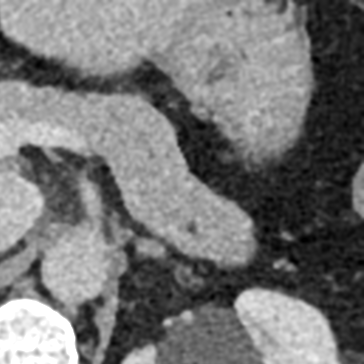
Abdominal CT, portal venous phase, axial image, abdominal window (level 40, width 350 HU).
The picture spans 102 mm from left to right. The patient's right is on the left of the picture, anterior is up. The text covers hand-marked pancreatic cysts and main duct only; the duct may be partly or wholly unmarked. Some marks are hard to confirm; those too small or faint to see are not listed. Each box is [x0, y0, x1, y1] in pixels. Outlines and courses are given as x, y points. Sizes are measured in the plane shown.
A cystic lesion is seen in the pancreas; it measures about 4 mm here. Position of the cyst: (191, 227).